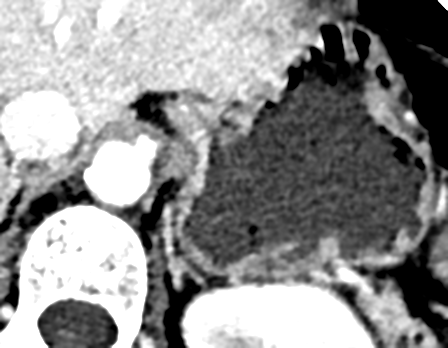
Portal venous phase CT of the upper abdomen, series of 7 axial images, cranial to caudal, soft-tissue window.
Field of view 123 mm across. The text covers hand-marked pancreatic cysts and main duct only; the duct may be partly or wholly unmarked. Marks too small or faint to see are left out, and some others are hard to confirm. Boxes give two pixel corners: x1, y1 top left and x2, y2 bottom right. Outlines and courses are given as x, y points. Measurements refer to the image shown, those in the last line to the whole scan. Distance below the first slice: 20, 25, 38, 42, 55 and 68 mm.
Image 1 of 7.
There is a pancreatic cystic lesion, measuring about 3 mm on this slice. Cyst at (418, 338).
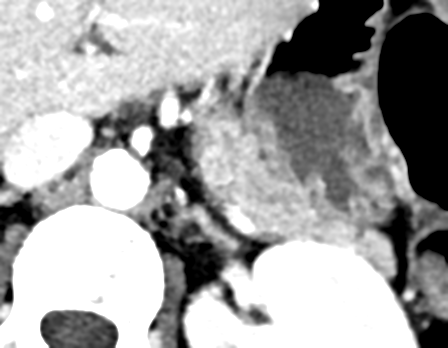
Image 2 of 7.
The main duct is cut in two separate segments on this slice, about 2 mm wide. First duct segment at (227, 136). Second duct segment: (272, 199).
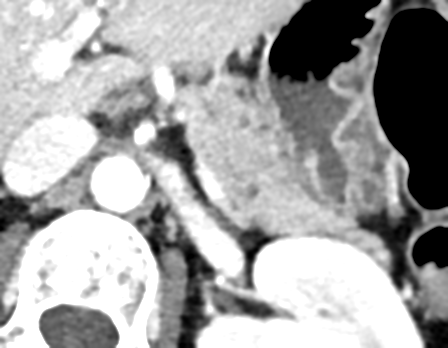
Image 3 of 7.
There is a pancreatic cystic lesion, measuring about 5 mm on this slice. The main pancreatic duct meets this plane in two places, about 3 mm in caliber. Cyst: x1=241 y1=184 x2=258 y2=199. Position of the first duct segment: (205, 105). Second duct segment: (238, 175).
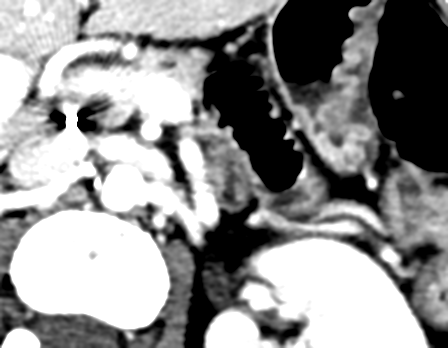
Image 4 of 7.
This slice does not pass through a cyst. The main duct crosses this plane, about 3 mm in diameter. Main duct at (171, 64).
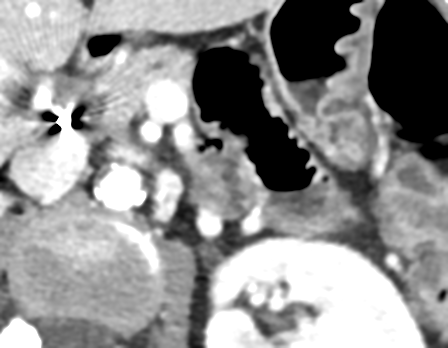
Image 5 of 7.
No pancreatic cyst is seen on this slice. The main pancreatic duct is cut across, about 3 mm in diameter. Position of the main duct: (158, 65).
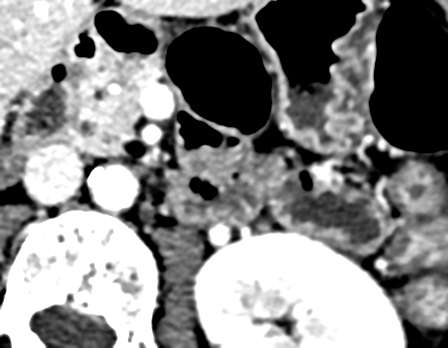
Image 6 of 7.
A cystic lesion is seen in the pancreas; it measures about 4 mm here. Cyst at (98, 95).
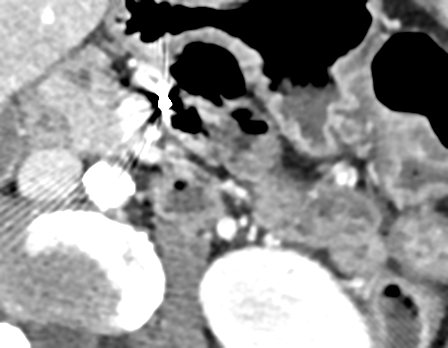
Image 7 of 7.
Pancreatic cystic lesion, about 7 x 5 mm in this plane. Position of the cyst: x1=65 y1=69 x2=89 y2=87.
Summary: Four cystic lesions of the pancreas, the largest 10 mm. The main duct measures up to about 3 mm.